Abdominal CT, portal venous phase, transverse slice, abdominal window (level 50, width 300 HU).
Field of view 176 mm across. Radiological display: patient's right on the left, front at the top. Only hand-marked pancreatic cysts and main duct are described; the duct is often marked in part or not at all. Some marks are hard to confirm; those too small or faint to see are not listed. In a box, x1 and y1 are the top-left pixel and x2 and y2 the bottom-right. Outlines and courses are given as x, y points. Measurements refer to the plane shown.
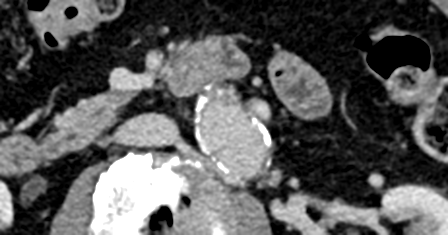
{"cysts": "This slice does not pass through a cyst.", "main duct": "The main duct crosses this plane, about 3 mm in caliber.", "position": "Position of the main duct: (70, 137).", "impression": "Main pancreatic duct up to about 3 mm in this view."}